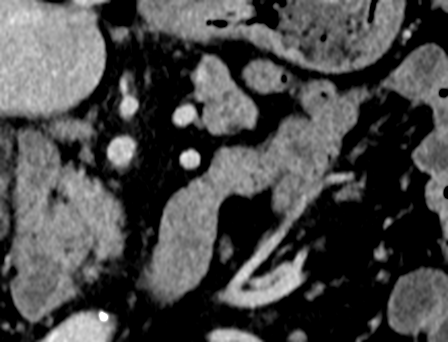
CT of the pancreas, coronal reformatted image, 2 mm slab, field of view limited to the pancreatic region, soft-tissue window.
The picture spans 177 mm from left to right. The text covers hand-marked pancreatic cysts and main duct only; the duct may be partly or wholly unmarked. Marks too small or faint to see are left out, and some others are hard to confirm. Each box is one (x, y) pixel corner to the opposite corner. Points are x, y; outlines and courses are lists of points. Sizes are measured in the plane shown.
{"cysts": "No pancreatic cyst is seen on this plane.", "main duct": "The main pancreatic duct is cut across, about 2 mm wide.", "position": "Position of the main duct: (225, 96).", "impression": "Main pancreatic duct up to about 2 mm in this view."}